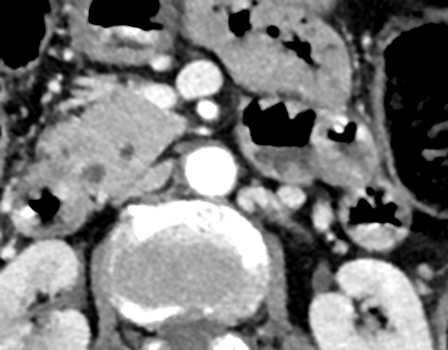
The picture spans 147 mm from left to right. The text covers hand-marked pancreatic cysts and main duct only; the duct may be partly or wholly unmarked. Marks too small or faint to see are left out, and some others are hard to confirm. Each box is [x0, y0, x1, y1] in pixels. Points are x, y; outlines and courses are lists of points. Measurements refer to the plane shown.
Portal venous phase CT of the upper abdomen, axial image, 3 mm thick, field of view limited to the pancreatic region, window level 50, width 300 HU.
The main duct crosses this plane, about 4 mm in caliber. Position of the main duct: (128, 150).